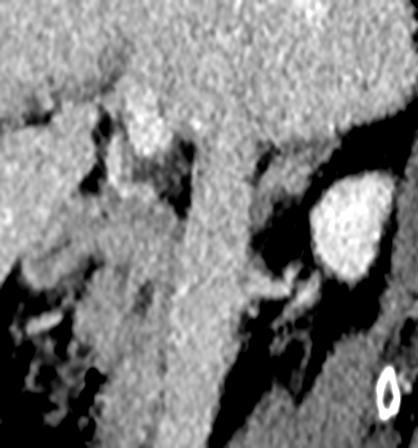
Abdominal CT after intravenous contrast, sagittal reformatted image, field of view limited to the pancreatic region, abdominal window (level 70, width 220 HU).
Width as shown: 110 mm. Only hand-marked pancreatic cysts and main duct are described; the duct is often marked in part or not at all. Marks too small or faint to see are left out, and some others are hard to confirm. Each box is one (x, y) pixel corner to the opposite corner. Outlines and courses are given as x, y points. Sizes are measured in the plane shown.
- Cysts: No pancreatic cyst is seen on this plane.
- Main duct: The main pancreatic duct is cut across, about 4 mm wide.
- Position: Position of the main duct: (120, 273).
- Impression: Main duct up to about 4 mm wide where seen.